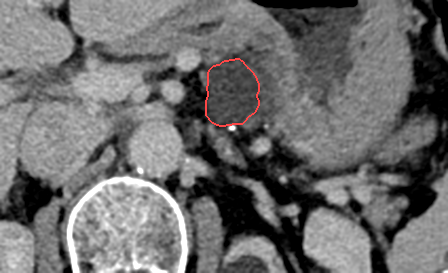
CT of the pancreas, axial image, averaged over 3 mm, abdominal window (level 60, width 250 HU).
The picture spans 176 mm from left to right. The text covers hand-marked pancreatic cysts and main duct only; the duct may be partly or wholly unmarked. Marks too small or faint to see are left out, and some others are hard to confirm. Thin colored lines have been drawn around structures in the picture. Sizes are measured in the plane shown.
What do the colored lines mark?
The red outline marks a pancreatic cyst. A cystic lesion is seen in the pancreas; it measures about 27 x 21 mm here. Its attenuation is about 5 HU.